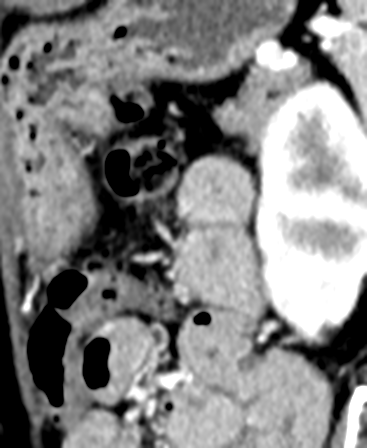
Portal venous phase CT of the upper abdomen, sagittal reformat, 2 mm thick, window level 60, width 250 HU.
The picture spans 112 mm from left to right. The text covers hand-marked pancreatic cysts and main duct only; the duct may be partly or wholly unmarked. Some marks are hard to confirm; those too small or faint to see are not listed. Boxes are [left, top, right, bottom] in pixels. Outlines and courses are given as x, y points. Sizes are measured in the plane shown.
A cyst is seen in the pancreas; it measures about 4 mm here. Cyst at (273, 92).